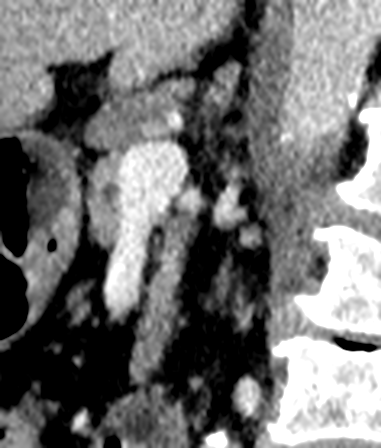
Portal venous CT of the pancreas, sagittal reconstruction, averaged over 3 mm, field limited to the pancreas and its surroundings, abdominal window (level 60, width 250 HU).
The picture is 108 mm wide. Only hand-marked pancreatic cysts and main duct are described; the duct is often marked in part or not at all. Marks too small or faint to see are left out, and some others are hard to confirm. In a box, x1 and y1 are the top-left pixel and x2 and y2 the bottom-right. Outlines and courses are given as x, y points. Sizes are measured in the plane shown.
No pancreatic cyst is seen on this plane. The main pancreatic duct is cut across, about 4 mm in diameter. Main duct: (107, 192).